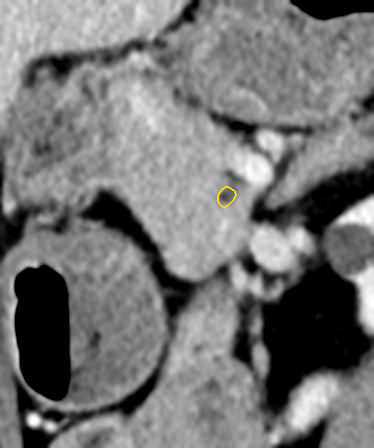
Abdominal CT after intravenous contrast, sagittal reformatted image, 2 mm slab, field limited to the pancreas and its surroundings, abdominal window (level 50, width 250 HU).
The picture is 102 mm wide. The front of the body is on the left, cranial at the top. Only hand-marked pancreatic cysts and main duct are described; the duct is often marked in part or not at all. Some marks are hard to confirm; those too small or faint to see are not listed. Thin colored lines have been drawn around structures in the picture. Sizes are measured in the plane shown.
Findings: The structure outlined in yellow is a cystic lesion of the pancreas. This plane shows a cystic lesion in the pancreas, about 5 mm.
Conclusion: Pancreatic cystic lesion, up to 5 mm.